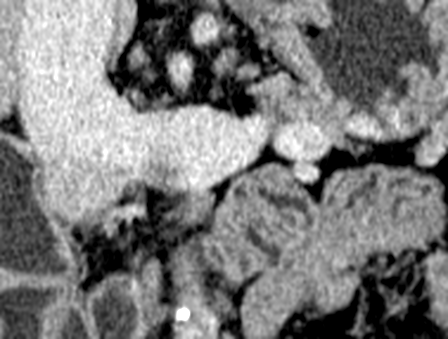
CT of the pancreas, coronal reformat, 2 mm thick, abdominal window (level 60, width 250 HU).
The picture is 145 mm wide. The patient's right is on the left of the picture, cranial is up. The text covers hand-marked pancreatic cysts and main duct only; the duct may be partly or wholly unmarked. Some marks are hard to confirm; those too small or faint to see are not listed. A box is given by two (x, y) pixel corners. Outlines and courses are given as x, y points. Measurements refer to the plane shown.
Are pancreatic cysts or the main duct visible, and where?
The main pancreatic duct is cut across, about 3 mm in diameter. Position of the main duct: (293, 94).